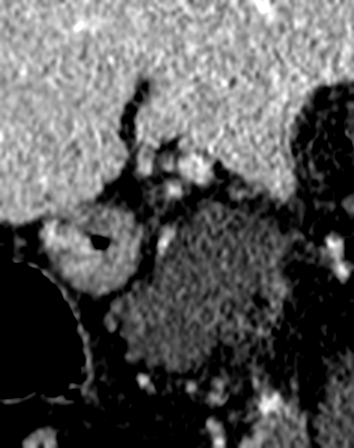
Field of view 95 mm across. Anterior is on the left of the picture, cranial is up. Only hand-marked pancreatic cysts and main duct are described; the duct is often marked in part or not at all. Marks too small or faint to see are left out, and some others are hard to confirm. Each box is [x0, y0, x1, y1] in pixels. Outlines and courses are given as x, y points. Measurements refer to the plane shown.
Abdominal CT, portal venous phase, sagittal reformat, 2 mm thick, field of view limited to the pancreatic region, soft-tissue window.
{"cysts": "This plane shows a cyst in the pancreas, about 5.2 x 2.9 cm.", "measurements": "It measures about 0 HU.", "position": "Position of the cyst: [120, 210, 286, 372].", "impression": "Pancreatic cyst, up to 52 mm."}